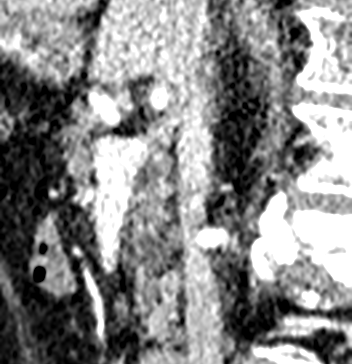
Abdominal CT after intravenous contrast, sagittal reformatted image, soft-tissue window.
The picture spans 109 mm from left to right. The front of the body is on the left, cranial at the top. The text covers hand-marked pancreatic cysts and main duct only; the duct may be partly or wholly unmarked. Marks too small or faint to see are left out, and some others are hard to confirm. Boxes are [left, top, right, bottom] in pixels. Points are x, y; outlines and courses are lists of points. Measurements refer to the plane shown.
{"cysts": "This plane shows two cystic lesions in the pancreas. They are listed from left to right, the upper first where one lies above another. The first measures about 12 x 7 mm. The second measures about 7 mm.", "measurements": "The first measures about 20 HU, against about 130 HU in the tissue around it. The attenuation of the second is about 20 HU.", "position": "First cyst: [133, 159, 161, 195]. Position of the second cyst: [142, 238, 163, 257].", "impression": "Two cystic lesions of the pancreas on this image."}